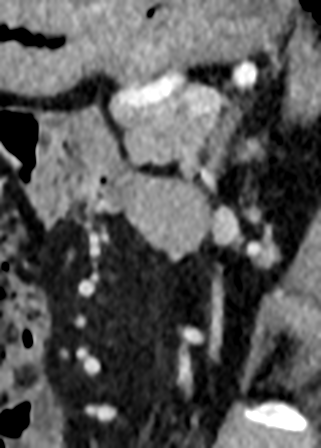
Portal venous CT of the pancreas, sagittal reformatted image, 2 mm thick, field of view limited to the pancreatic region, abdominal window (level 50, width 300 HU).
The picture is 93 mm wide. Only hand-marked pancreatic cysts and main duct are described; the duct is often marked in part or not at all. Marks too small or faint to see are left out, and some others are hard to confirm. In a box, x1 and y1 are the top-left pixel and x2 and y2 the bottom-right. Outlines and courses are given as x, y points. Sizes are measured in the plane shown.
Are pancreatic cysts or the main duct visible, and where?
No pancreatic cyst is seen on this plane. The main pancreatic duct is cut across, about 3 mm wide. Position of the main duct: (159, 135).